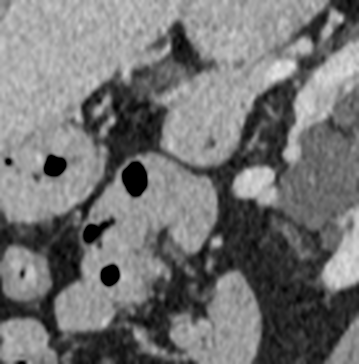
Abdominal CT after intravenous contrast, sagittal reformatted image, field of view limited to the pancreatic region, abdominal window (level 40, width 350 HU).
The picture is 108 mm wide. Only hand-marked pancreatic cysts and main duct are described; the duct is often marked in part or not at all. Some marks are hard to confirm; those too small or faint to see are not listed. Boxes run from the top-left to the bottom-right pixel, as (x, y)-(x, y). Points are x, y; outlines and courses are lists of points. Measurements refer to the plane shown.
Description: Pancreatic cystic lesion, about 4 mm in this plane. Cyst: (211, 142).
Impression: Pancreatic cystic lesion, up to 4 mm.